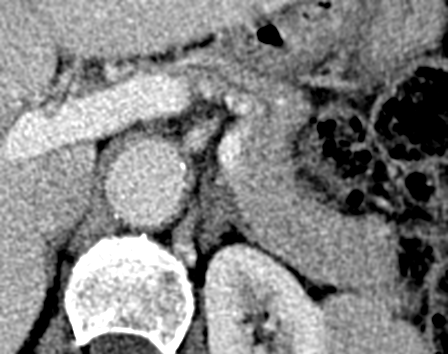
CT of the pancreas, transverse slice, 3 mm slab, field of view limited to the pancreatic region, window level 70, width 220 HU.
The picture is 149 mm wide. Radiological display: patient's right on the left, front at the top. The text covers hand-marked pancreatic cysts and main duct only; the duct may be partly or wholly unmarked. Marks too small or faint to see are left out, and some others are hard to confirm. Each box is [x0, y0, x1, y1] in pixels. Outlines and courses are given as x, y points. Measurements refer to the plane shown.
No pancreatic cyst is seen on this slice. The main pancreatic duct meets this plane in two places, about 3 mm wide. The first duct segment runs through 194,66 220,75 248,91. The second duct segment runs through 262,101 268,115.